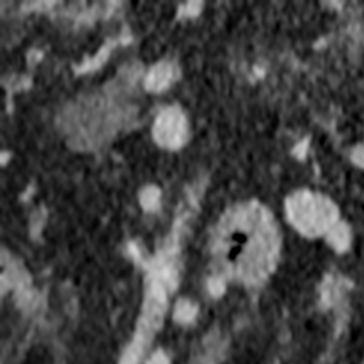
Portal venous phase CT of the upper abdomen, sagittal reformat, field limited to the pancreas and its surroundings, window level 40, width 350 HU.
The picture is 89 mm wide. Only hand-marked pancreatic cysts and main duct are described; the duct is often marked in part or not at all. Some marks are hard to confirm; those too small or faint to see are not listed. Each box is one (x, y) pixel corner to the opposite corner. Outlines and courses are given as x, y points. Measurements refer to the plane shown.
On this image: Two pancreatic cysts are seen on this plane. From left to right on the picture: The first measures about 1.6 x 1.2 cm. The second measures about 8 by 6 mm. The second is cut off by the edge of the picture. The attenuation of the first is about 0 HU. First cyst at (57, 90) to (109, 152). Position of the second cyst: (195, 340) to (219, 363).
Conclusion: Two cystic lesions of the pancreas on this image.